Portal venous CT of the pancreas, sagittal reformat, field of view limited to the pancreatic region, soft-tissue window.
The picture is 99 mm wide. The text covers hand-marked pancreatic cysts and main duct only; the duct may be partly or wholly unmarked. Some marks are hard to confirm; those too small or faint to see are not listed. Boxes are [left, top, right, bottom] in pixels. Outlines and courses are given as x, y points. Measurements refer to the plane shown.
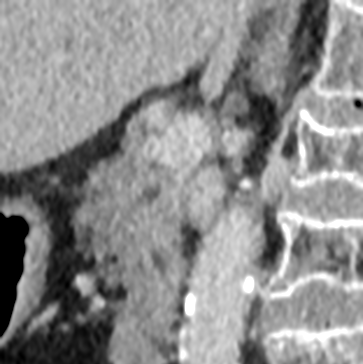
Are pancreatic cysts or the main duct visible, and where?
Pancreatic cyst, about 7 x 4 mm in this plane. The main pancreatic duct is cut across, about 3 mm wide. Cyst at [139, 184, 160, 204]. Position of the main duct: (158, 262).